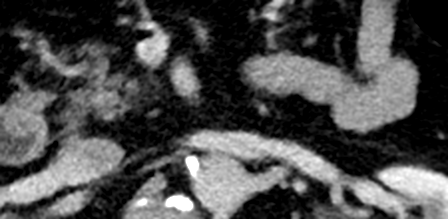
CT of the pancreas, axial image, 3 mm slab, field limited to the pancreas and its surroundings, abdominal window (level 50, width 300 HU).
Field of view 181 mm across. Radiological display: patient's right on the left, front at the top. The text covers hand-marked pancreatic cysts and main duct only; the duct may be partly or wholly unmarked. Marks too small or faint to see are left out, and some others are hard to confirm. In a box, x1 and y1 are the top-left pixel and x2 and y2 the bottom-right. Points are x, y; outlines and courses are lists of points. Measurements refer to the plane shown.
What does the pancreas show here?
There is a pancreatic cyst, measuring about 8 x 6 mm on this slice. The edge of the cyst runs through 75,76 84,77 86,83 83,88 73,90 68,86 69,81.